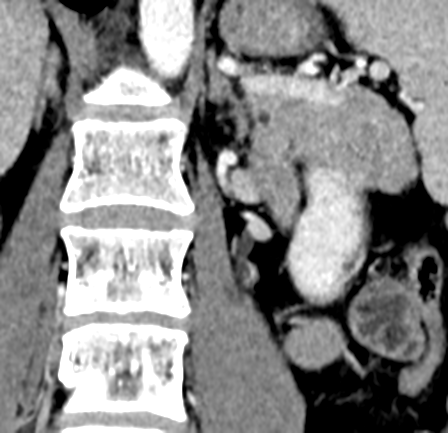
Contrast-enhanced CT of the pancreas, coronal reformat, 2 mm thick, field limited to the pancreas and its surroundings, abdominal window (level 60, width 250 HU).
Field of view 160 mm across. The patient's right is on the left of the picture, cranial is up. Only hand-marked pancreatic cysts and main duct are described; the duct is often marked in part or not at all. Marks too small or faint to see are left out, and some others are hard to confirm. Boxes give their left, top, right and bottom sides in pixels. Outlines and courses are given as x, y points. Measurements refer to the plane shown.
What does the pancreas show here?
A cystic lesion is seen in the pancreas; it measures about 5 mm here. Position of the cyst: left=259, top=111, right=269, bottom=123.